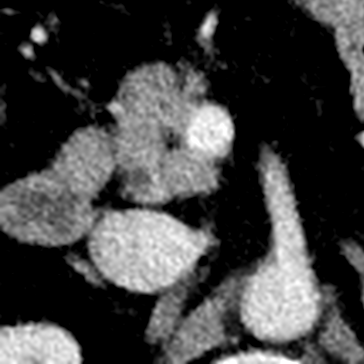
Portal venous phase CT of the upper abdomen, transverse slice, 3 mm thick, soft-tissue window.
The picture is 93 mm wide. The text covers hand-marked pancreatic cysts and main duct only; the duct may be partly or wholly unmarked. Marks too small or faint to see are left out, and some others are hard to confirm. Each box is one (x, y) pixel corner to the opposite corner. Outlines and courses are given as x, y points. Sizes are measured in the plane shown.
FINDINGS: This slice shows a cyst in the pancreas, about 8 by 6 mm. Cyst at (160, 126) to (184, 152).
IMPRESSION: Pancreatic cyst.